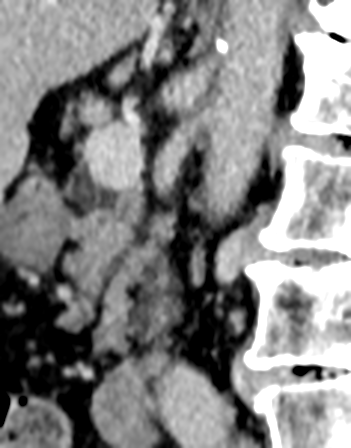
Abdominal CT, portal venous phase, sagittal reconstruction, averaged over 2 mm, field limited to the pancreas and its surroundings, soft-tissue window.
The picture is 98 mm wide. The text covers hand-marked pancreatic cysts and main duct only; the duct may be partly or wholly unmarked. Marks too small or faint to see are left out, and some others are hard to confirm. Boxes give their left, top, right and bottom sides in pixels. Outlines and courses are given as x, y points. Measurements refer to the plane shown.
Pancreatic cyst, about 16 x 10 mm in this plane. Its attenuation is about 15 HU; the surrounding tissue measures about 70 HU. The main pancreatic duct is cut across, about 2 mm in diameter. Outline of the cyst: (84, 175) (94, 177) (107, 189) (113, 190) (117, 201) (124, 210) (116, 214) (93, 214) (82, 207) (76, 206) (72, 202) (72, 192) (78, 178). Main duct at (101, 223).